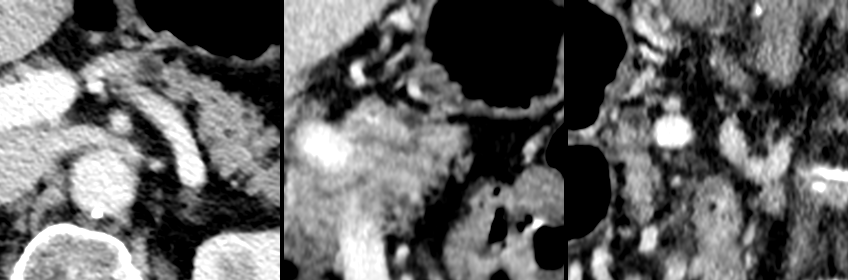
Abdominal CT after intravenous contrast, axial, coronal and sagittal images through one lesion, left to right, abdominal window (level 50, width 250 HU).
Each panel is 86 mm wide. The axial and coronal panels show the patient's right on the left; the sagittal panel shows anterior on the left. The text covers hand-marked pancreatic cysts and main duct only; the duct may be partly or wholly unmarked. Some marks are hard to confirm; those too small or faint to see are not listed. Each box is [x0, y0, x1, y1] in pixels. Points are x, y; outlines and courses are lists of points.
{"lesion": "The three planes cross in a pancreatic cystic lesion. Here it spans about 6 mm from side to side, 7 mm from front to back and 6 mm from top to bottom.", "position": "Position of the cyst on the axial panel: [138, 58, 158, 78]. Cyst on the coronal panel: [399, 108, 418, 127]. Cyst on the sagittal panel: [625, 107, 646, 127].", "impression": "Pancreatic cystic lesion, up to 7 mm."}